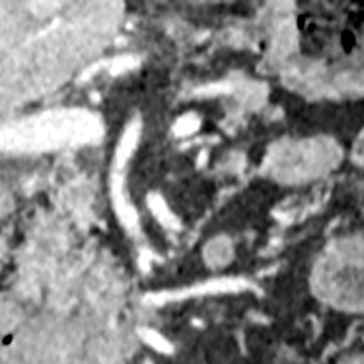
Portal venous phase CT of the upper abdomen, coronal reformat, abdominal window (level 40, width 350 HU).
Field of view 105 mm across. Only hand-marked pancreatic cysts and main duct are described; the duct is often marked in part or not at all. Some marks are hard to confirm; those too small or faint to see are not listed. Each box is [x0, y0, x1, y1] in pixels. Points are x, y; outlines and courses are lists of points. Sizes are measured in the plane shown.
This plane shows a cyst in the pancreas, about 4 mm. Cyst: (230, 100).